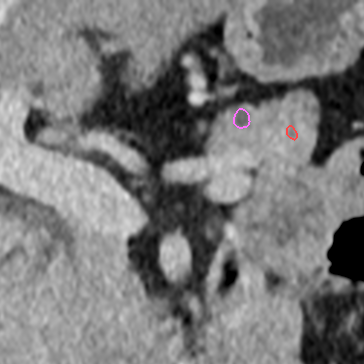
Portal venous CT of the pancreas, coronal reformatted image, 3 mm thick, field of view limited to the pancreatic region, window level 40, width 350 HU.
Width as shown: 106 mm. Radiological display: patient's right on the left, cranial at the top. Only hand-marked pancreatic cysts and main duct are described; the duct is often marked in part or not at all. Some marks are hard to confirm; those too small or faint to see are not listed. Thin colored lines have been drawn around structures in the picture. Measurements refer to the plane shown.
{"outlines": "The pink outline marks a pancreatic cyst. The red outline marks the main pancreatic duct.", "cysts": "This plane shows a cystic lesion in the pancreas, about 5 mm.", "main duct": "The main duct crosses this plane, about 2 mm in diameter.", "impression": "Pancreatic cystic lesion. Main pancreatic duct up to about 2 mm in this view."}